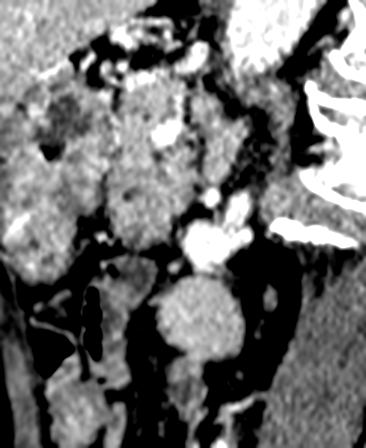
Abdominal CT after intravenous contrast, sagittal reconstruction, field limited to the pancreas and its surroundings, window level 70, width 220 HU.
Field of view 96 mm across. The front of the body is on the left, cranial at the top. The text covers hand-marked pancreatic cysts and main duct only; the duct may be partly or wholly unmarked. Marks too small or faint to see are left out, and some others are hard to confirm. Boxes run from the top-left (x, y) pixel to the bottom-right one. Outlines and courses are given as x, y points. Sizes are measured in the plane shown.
Description: This plane does not pass through a cyst. The main duct crosses this plane, about 3 mm in caliber. Position of the main duct: (128, 196).
IMPRESSION: Main duct up to about 3 mm wide where seen.